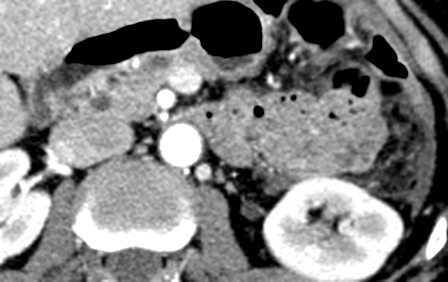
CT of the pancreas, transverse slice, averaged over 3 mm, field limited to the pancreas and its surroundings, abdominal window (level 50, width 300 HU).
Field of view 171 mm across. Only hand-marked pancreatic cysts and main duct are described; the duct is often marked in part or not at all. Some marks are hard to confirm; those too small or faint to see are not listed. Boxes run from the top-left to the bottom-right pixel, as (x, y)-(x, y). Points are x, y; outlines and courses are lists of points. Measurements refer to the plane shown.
This slice shows a cystic lesion in the pancreas, about 7 x 4 mm. Cyst at (150, 57)-(167, 67).